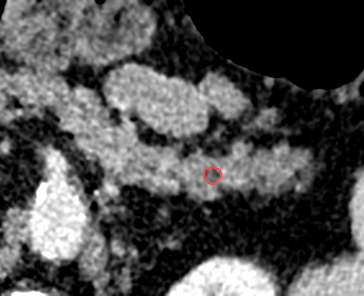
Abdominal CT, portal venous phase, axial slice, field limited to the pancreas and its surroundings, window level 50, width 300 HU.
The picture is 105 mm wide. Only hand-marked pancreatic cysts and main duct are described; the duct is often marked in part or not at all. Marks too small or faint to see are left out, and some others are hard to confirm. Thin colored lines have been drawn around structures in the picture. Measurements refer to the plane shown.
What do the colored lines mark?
The red outline marks a pancreatic cyst. This slice shows a cyst in the pancreas, about 5 mm.